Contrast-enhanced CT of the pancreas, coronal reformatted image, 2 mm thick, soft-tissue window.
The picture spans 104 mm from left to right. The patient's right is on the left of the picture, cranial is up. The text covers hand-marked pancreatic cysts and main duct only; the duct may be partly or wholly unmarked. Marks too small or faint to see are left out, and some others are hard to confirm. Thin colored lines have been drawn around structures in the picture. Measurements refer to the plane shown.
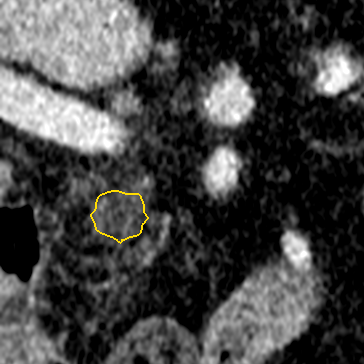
The structure outlined in yellow is a cystic lesion of the pancreas. There is a pancreatic cystic lesion, measuring about 16 x 14 mm on this plane.